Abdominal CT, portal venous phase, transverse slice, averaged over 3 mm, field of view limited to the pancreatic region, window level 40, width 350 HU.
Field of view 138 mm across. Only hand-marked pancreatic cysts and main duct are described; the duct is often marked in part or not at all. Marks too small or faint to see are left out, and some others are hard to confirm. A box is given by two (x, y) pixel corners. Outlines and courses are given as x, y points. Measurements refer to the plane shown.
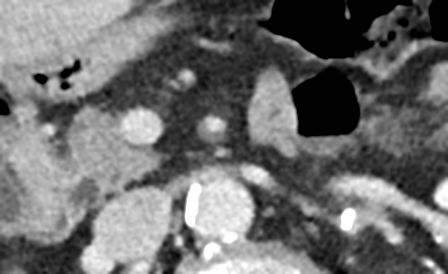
The main duct crosses this plane, about 3 mm in caliber. Main duct: (115, 176).